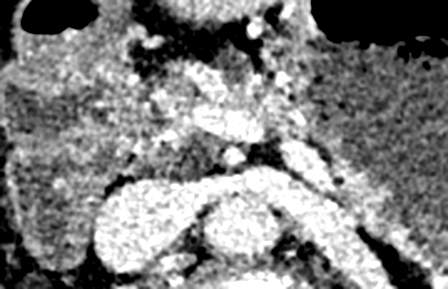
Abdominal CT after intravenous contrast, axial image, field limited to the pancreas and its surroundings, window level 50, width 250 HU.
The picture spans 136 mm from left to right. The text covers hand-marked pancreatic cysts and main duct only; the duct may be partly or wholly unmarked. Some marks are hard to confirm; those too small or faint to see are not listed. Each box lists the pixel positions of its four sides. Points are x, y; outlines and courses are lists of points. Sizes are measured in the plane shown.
Description: Two pancreatic cystic lesions are seen on this slice. From left to right on the picture: The first measures about 2.2 x 1.4 cm. The second measures about 1.3 x 1.0 cm. The first measures about 15 HU. The attenuation of the second is about 5 HU. The main duct crosses this plane, about 2 mm in caliber. The edge of the first cyst runs through (196, 129) (206, 130) (220, 137) (223, 142) (222, 147) (216, 149) (212, 155) (212, 169) (193, 180) (187, 180) (170, 167) (163, 171) (158, 170) (157, 166) (160, 163) (158, 152) (161, 144) (167, 143) (173, 148) (177, 148). The edge of the second cyst runs through (227, 46) (237, 60) (244, 63) (247, 68) (242, 81) (230, 87) (227, 85) (222, 75) (211, 65) (211, 61) (219, 51). Main duct: (257, 96).
Impression: Two cystic lesions of the pancreas on this image. Main duct up to about 2 mm wide where seen.